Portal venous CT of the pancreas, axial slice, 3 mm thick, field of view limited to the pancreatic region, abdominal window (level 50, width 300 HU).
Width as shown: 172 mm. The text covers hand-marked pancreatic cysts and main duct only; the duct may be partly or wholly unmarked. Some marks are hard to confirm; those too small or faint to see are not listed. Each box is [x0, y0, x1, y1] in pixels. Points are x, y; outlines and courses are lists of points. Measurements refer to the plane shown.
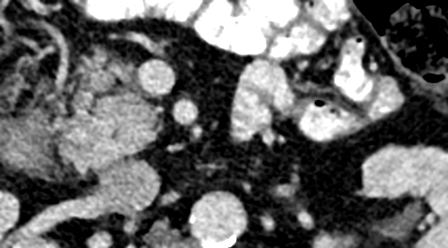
{"cysts": "No pancreatic cyst is seen on this slice.", "main duct": "The main duct crosses this plane, about 3 mm in diameter.", "position": "Main duct at (115, 133).", "impression": "Main duct up to about 3 mm wide where seen."}